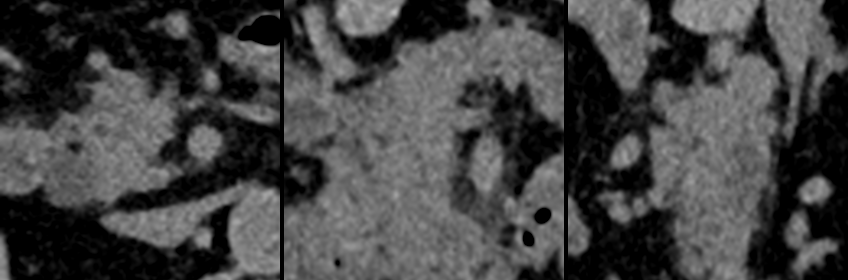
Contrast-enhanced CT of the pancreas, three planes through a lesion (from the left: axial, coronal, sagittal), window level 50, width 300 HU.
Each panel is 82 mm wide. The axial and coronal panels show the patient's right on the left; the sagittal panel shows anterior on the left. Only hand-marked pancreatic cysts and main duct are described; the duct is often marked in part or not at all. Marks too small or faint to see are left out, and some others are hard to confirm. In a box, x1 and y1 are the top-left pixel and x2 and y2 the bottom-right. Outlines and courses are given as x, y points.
Findings: All three panels show a cystic lesion in the pancreas. Dimensions on these planes: 5 (transverse) x 4 (AP) x 6 (craniocaudal) mm. Position of the cyst on the axial panel: (99, 129). Position of the cyst on the coronal panel: x1=374 y1=132 x2=389 y2=149. Position of the cyst on the sagittal panel: x1=691 y1=133 x2=703 y2=151.
IMPRESSION: 6 mm cystic lesion in the pancreas.